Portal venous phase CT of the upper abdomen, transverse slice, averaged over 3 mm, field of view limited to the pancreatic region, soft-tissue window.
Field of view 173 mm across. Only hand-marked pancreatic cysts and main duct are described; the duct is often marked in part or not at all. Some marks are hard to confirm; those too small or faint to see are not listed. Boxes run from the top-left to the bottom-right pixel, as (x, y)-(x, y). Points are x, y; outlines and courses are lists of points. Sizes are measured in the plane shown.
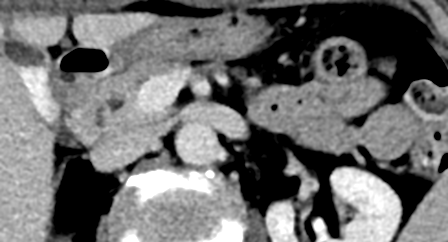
Findings: Pancreatic cyst, about 5 mm in this plane. Cyst at (110, 100)-(122, 109).
IMPRESSION: Pancreatic cyst.